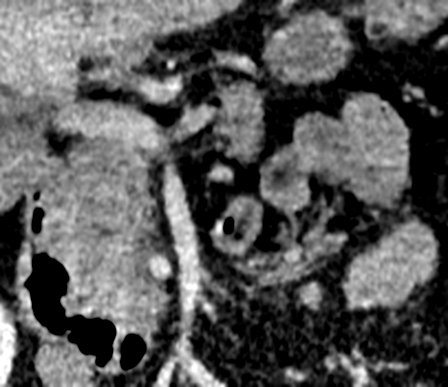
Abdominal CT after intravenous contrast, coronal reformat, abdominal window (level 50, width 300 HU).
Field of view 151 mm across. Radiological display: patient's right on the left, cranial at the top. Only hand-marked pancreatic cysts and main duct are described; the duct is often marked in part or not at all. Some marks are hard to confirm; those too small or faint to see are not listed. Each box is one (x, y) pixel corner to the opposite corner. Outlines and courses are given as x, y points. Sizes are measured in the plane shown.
This plane does not pass through a cyst. The main duct crosses this plane, about 4 mm in diameter. Main duct: (239, 122).